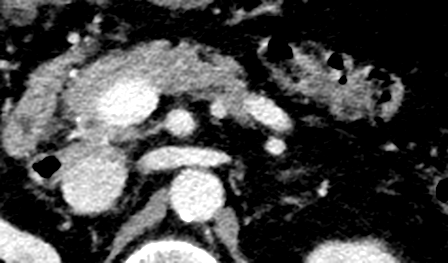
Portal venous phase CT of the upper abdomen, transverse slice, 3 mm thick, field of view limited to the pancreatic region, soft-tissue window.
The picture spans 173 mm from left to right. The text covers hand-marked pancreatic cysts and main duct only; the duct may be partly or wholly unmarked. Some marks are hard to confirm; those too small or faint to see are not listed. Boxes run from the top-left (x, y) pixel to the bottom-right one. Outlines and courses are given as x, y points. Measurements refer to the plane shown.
No pancreatic cyst is seen on this slice. The main duct can be followed for about 7 mm on this slice, about 2 mm wide. The main duct runs through 112,72 119,68.